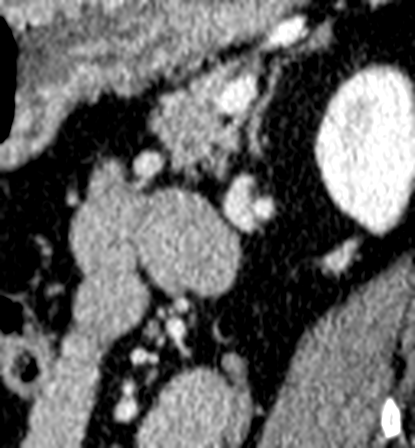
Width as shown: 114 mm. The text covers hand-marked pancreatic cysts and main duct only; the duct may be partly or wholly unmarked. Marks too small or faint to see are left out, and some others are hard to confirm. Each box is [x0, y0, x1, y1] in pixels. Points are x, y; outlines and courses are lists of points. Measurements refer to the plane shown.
Contrast-enhanced CT of the pancreas, sagittal reformat, field of view limited to the pancreatic region, soft-tissue window.
FINDINGS: Pancreatic cyst, about 4 mm in this plane. It lies about 4 mm from the main duct. The main duct crosses this plane, about 3 mm in diameter. Cyst at (215, 148). Main duct: (189, 146).
Summary: Pancreatic cyst. Main pancreatic duct up to about 3 mm in this view.